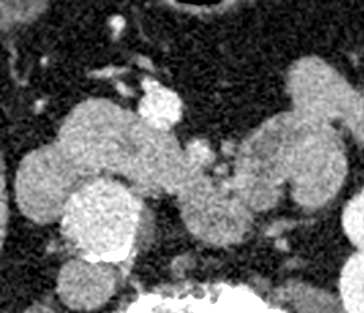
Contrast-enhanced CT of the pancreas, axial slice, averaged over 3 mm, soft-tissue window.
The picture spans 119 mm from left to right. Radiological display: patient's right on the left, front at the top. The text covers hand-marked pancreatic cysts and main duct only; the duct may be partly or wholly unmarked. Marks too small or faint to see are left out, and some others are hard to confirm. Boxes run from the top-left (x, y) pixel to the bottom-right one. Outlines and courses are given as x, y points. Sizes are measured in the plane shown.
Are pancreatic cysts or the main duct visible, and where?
This slice shows a cystic lesion in the pancreas, about 8 x 4 mm. Position of the cyst: (118, 139) to (138, 156).